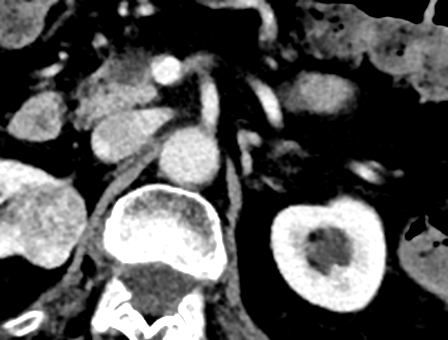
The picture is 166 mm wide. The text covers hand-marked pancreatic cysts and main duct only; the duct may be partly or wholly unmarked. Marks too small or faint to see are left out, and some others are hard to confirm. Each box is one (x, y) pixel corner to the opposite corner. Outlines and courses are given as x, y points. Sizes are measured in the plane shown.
CT of the pancreas, axial image, 3 mm slab, window level 60, width 250 HU.
This slice shows a cystic lesion in the pancreas, about 1.8 x 1.3 cm. Its attenuation is about 10 HU. Position of the cyst: (108, 47) to (150, 85).